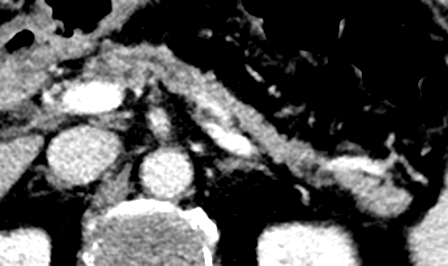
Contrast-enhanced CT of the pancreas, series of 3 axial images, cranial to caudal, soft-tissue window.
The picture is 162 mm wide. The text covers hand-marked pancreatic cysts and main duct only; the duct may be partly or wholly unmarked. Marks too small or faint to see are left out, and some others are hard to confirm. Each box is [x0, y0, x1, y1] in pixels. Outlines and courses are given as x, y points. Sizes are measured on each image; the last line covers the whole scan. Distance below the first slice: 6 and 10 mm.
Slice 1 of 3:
This slice shows a cystic lesion in the pancreas, about 4 mm. The main pancreatic duct runs in this plane for about 15 mm, about 2 mm wide. Position of the cyst: (128, 74). The main duct runs through 128,58 151,59 164,65.
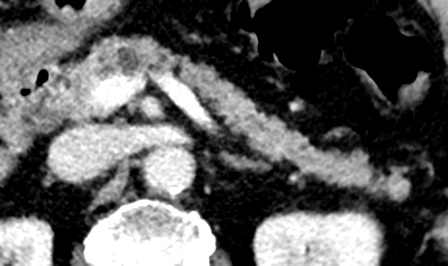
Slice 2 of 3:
This slice shows a cystic lesion in the pancreas, about 11 by 7 mm. Its attenuation is about 15 HU; the surrounding tissue measures about 95 HU. The main pancreatic duct meets this plane in two places, about 3 mm in diameter. Cyst at [117, 47, 139, 75]. Position of the first duct segment: (107, 68). Position of the second duct segment: (259, 124).
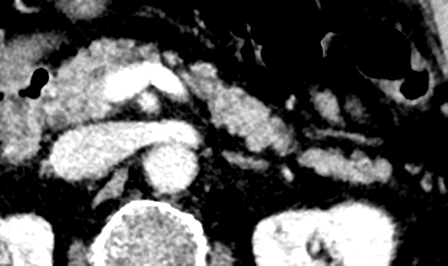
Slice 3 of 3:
A cystic lesion is seen in the pancreas; it measures about 7 x 4 mm here. The main duct crosses this plane, about 3 mm in diameter. Position of the cyst: [126, 53, 143, 62]. Main duct: (96, 72).
IMPRESSION: Pancreatic cystic lesion, up to 15 mm. Main pancreatic duct up to about 3 mm.